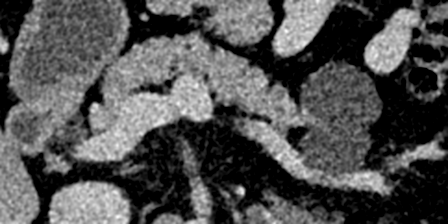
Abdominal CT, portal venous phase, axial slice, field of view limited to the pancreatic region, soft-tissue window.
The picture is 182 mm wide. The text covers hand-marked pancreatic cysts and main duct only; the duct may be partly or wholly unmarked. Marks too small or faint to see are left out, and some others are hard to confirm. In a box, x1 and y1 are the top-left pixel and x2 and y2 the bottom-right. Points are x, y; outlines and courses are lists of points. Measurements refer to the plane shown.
FINDINGS: Pancreatic cyst, about 4.7 x 3.2 cm in this plane. Its attenuation is about 5 HU. Position of the cyst: x1=299 y1=61 x2=380 y2=175.
Summary: Pancreatic cyst, up to 47 mm.